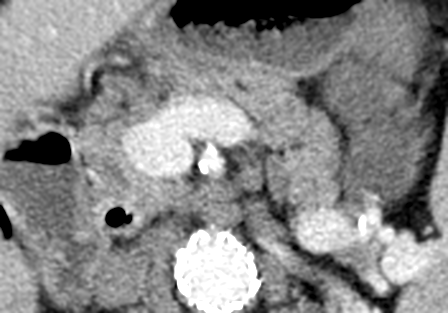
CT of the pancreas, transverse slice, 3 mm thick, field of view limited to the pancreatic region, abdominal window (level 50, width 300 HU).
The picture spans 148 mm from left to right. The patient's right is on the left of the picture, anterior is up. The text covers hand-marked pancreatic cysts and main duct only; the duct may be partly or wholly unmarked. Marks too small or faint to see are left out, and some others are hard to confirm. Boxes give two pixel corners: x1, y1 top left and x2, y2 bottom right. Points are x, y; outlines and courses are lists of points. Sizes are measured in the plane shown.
Findings: A cyst is seen in the pancreas; it measures about 4 mm here. The main pancreatic duct is cut across, about 3 mm wide. Cyst: (294, 146). Main duct at (239, 86).
Summary: Pancreatic cyst. Main duct up to about 3 mm wide where seen.